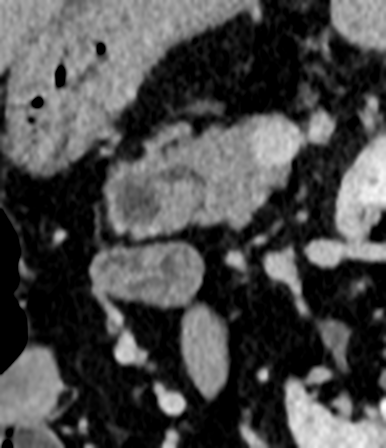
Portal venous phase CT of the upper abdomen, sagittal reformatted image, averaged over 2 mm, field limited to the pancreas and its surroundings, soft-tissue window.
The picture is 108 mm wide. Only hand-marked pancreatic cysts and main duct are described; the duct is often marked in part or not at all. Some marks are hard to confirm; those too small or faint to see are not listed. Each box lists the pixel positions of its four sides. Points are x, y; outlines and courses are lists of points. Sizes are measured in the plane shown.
{"cysts": "There is a pancreatic cyst, measuring about 14 mm on this plane.", "main duct": "A 15 mm stretch of the main pancreatic duct lies in the plane, about 4 mm wide.", "position": "The edge of the cyst runs through (145, 179) (152, 182) (159, 199) (160, 208) (151, 220) (129, 224) (117, 208) (115, 187) (123, 183) (137, 183). Course of the main duct: (163, 174) (202, 183).", "impression": "Cyst in the pancreas. Main pancreatic duct up to about 4 mm in this view."}